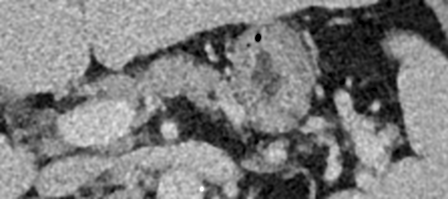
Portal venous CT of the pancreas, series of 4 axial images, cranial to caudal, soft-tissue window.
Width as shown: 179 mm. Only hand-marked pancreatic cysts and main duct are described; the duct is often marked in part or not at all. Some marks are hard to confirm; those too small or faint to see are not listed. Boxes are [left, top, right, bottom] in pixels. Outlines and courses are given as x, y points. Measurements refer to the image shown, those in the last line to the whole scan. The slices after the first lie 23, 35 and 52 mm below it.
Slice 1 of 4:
This slice shows a cyst in the pancreas, about 4 mm. Position of the cyst: (211, 95).
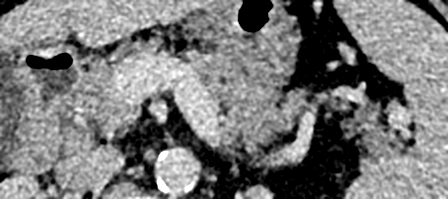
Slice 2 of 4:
This slice shows a cyst in the pancreas, about 4 mm. Cyst: (222, 79).
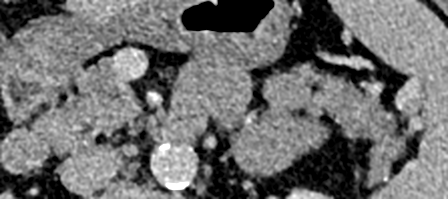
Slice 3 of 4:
Pancreatic cyst, about 6 x 4 mm in this plane. Cyst at [310, 82, 321, 94].
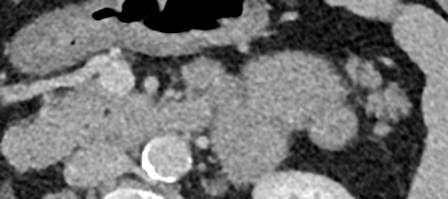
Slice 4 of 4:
A cyst is seen in the pancreas; it measures about 3 mm here. Cyst: (107, 112).
IMPRESSION: Four pancreatic cysts; the largest measures up to 7 mm.